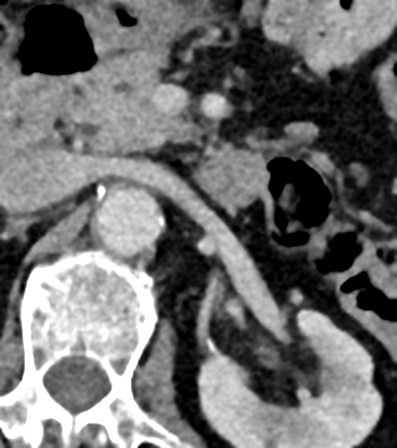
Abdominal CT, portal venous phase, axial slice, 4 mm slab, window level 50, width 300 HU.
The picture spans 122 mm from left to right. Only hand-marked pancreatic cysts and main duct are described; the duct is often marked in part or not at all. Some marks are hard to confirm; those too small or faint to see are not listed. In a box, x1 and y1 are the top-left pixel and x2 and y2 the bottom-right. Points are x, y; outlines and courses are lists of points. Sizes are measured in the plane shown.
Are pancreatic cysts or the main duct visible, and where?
No pancreatic cyst is seen on this slice. The main pancreatic duct is cut across, about 4 mm wide. Main duct: (126, 87).